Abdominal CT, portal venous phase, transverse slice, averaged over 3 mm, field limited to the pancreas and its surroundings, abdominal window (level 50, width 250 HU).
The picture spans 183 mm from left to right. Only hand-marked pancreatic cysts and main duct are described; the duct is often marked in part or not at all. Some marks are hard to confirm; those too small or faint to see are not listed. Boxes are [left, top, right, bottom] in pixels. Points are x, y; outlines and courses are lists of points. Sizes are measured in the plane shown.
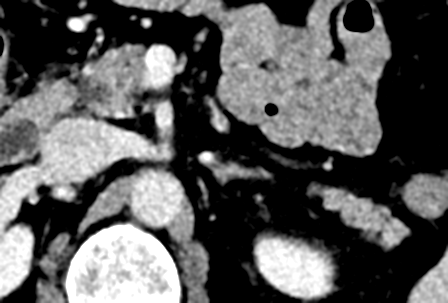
Findings: This slice shows a cystic lesion in the pancreas, about 1.6 x 1.0 cm. Its attenuation is about 15 HU. The main duct crosses this plane, about 3 mm in diameter. The edge of the cyst runs through 83,75 111,89 113,93 107,103 83,101 77,97 76,95 77,80 80,76. Main duct: (119, 84).
Impression: Pancreatic cystic lesion. Main pancreatic duct up to about 3 mm in this view.